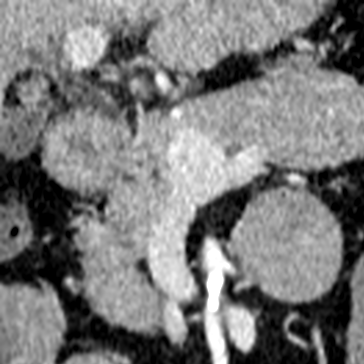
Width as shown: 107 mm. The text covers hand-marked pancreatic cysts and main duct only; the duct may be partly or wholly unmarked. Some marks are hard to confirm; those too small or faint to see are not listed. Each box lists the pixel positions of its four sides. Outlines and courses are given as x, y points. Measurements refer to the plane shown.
Abdominal CT, portal venous phase, coronal reconstruction, soft-tissue window.
The main pancreatic duct is cut across, about 3 mm wide. Position of the main duct: (156, 175).